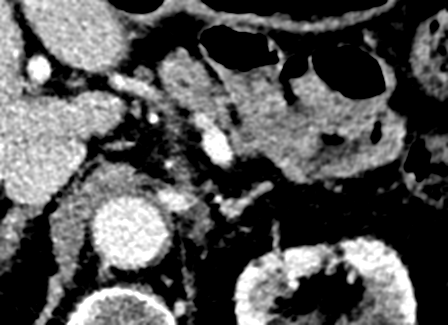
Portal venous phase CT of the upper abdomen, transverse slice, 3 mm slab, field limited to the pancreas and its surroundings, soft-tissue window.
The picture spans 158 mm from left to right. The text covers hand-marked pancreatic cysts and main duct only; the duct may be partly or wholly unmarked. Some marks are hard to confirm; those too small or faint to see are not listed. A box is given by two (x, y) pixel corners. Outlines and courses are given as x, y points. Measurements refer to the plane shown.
This slice does not pass through a cyst. The main duct crosses this plane, about 3 mm in caliber. Main duct at (181, 82).